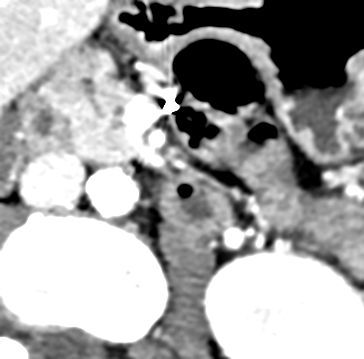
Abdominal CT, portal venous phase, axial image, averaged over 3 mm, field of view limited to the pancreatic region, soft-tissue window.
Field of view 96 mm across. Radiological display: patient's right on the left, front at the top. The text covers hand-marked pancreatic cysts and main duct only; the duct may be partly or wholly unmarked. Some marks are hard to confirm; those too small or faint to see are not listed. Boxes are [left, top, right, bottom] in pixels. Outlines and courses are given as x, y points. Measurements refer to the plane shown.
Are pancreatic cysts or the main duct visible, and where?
A cyst is seen in the pancreas; it measures about 4 mm here. Cyst at (86, 83).